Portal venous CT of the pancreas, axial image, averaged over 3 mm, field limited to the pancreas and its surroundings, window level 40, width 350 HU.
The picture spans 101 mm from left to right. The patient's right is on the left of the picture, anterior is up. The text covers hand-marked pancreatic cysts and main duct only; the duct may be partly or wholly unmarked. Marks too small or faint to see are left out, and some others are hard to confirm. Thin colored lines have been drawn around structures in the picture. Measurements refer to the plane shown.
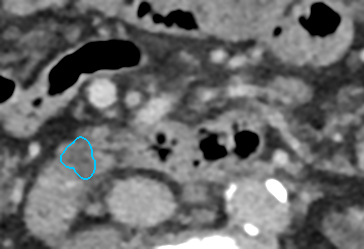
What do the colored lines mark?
The blue outline marks a pancreatic cyst. This slice shows a cystic lesion in the pancreas, about 11 by 8 mm.